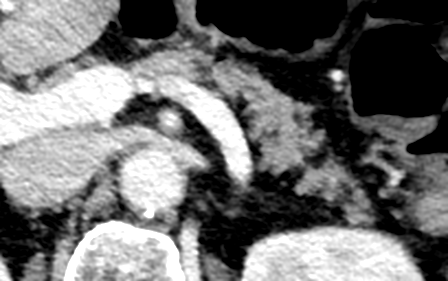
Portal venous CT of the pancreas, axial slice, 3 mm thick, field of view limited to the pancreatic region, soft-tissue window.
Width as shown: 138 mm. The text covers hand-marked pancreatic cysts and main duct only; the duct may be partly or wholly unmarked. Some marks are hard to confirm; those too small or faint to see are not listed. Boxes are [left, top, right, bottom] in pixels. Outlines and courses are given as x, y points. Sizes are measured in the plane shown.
Description: This slice shows a cyst in the pancreas, about 5 mm. The main duct can be followed for about 8 mm on this slice, about 2 mm in caliber. Position of the cyst: (201, 68). The main duct runs through 247,87 260,96.
IMPRESSION: Cyst in the pancreas. Main pancreatic duct up to about 2 mm in this view.